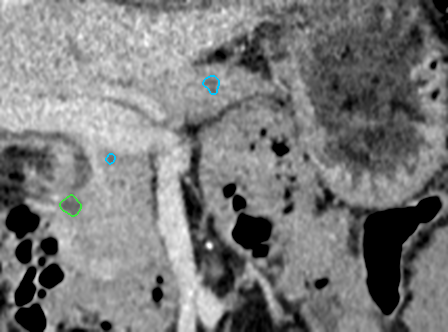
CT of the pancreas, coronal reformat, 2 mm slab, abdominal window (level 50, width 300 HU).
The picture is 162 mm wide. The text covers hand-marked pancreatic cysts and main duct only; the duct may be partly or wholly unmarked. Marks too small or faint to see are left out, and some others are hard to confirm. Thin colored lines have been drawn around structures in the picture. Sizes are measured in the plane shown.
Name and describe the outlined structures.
The green outline marks a pancreatic cyst. The structure outlined in blue is the main pancreatic duct. Pancreatic cystic lesion, about 7 by 6 mm in this plane. The main duct is cut in two separate segments on this plane, 2 to 4 mm in caliber.